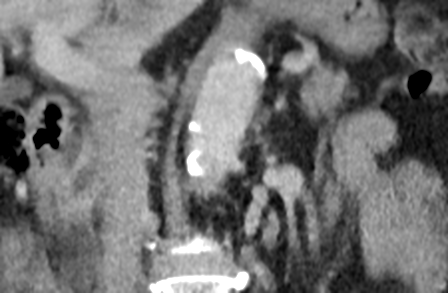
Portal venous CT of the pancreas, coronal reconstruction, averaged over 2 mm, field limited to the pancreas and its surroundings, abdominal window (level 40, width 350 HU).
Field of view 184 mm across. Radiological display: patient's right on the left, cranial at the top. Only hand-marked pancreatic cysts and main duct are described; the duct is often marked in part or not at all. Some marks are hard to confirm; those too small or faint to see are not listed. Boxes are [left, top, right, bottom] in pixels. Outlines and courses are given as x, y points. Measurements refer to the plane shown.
FINDINGS: No pancreatic cyst is seen on this plane. The main duct crosses this plane, about 5 mm in diameter. Position of the main duct: (84, 175).
Summary: Main duct up to about 5 mm wide where seen.